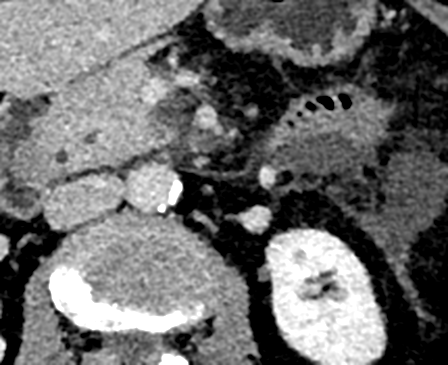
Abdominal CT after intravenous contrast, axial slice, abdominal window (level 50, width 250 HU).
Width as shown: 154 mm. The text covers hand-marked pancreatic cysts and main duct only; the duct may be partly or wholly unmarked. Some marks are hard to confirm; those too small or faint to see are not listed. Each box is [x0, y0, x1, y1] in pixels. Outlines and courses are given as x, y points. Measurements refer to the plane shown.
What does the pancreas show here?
There is a pancreatic cystic lesion, measuring about 5 mm on this slice. The main pancreatic duct is cut across, about 3 mm in caliber. Cyst: (61, 157). Main duct: (89, 138).